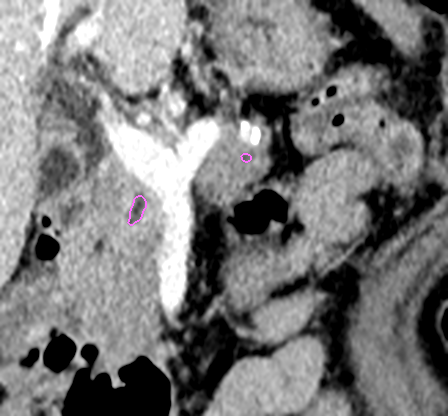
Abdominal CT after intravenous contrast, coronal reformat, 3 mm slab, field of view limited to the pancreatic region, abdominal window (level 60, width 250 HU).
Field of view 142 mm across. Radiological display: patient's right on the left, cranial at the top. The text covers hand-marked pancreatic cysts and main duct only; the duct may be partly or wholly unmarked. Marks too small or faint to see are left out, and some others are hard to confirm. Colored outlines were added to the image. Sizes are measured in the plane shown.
The pink outline marks the main pancreatic duct. This plane does not pass through a cyst. The main pancreatic duct meets this plane in two places, 2 to 4 mm in caliber.